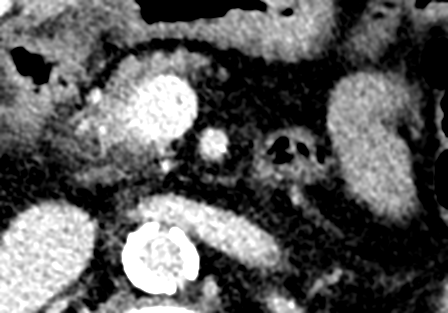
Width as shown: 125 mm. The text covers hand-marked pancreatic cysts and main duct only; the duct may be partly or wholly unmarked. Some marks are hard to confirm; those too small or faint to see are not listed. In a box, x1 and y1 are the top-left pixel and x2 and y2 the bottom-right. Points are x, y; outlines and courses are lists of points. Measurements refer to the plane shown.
Abdominal CT after intravenous contrast, axial slice, 3 mm thick, field limited to the pancreas and its surroundings, window level 60, width 250 HU.
The main duct crosses this plane, about 2 mm wide. Main duct: (138, 76).